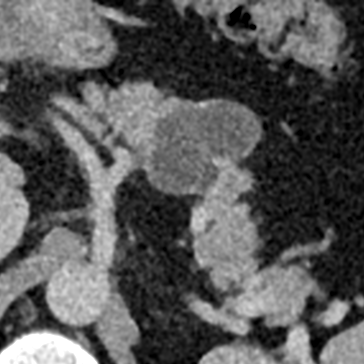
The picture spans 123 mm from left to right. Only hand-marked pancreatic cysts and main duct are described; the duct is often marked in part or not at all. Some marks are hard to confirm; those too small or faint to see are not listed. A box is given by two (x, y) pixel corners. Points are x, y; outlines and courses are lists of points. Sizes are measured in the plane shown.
Contrast-enhanced CT of the pancreas, transverse slice, 3 mm thick, field limited to the pancreas and its surroundings, window level 40, width 350 HU.
Pancreatic cystic lesion, about 40 by 29 mm in this plane. Its attenuation is about 10 HU. Outline of the cyst: (218, 102) (230, 103) (239, 106) (247, 110) (255, 119) (257, 134) (247, 150) (236, 160) (216, 156) (213, 159) (213, 162) (218, 169) (216, 180) (213, 185) (200, 193) (172, 193) (159, 188) (152, 179) (149, 164) (150, 154) (155, 147) (154, 130) (157, 121) (180, 108) (192, 107) (201, 109).